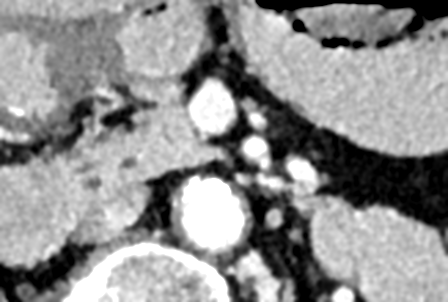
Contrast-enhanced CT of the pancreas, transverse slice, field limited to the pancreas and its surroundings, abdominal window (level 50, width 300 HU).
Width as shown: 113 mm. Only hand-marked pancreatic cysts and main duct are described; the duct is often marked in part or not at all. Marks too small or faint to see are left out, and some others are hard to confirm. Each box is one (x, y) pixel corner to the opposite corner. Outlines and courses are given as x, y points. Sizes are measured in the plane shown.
FINDINGS: The main pancreatic duct is cut across, about 3 mm in diameter. Position of the main duct: (128, 162).
Conclusion: Main duct up to about 3 mm wide where seen.